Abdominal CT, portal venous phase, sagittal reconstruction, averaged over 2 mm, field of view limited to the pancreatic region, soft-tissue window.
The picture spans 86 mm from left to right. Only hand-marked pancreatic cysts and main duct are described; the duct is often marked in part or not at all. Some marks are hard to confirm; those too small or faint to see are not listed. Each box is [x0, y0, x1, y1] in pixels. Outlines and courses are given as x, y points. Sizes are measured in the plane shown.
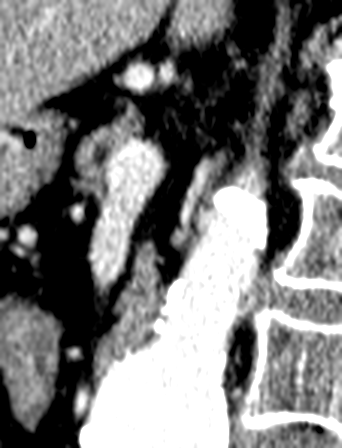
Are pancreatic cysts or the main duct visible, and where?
This plane does not pass through a cyst. The main duct crosses this plane, about 4 mm in diameter. Main duct: (99, 155).